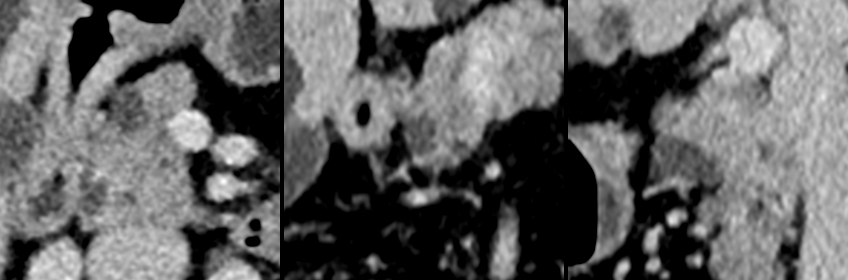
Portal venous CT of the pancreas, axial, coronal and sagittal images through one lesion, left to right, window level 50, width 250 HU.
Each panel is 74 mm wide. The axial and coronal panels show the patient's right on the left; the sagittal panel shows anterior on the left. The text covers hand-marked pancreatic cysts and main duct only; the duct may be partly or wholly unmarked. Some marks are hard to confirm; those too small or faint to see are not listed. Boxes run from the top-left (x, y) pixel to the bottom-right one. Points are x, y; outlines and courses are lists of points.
- Lesion: All three panels show a cystic lesion in the pancreas. On these planes it measures about 11 mm transverse, 18 mm anteroposterior and 13 mm craniocaudal. Its volume is about 1 mL. The panels also cut one other cystic lesion.
- Measurements: The central lesion measures about 10 HU.
- Main duct: The main pancreatic duct is visible on the coronal panel, about 3 mm wide.
- Position: The edge of the cyst on the axial panel runs through 124,85 130,85 141,94 143,108 146,113 146,118 141,126 130,135 125,134 107,116 113,91. The edge of the cyst on the coronal panel runs through 421,113 426,113 435,122 436,126 433,139 435,146 432,150 424,152 418,152 408,144 403,130 403,122 406,119. Outline of the cyst on the sagittal panel: 667,133 695,142 708,156 718,161 709,177 687,181 678,173 667,173 661,177 653,177 650,174 654,158 653,146.
- Impression: 18 mm cystic lesion in the pancreas.